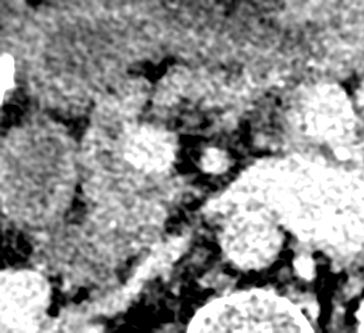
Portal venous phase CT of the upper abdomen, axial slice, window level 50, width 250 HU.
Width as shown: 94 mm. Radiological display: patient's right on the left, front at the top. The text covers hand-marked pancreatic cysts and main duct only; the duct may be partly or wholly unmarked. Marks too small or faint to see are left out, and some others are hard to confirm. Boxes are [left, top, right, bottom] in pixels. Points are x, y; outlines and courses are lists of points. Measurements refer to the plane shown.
Findings: Pancreatic cyst, about 6 by 4 mm in this plane. Cyst: [105, 121, 121, 139].
Summary: Pancreatic cyst.